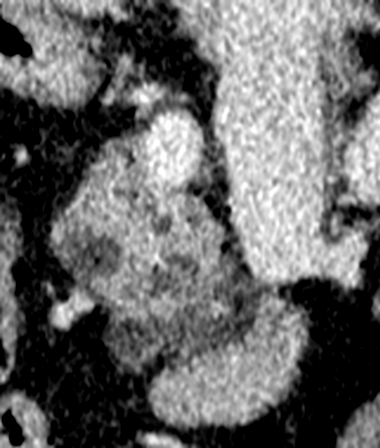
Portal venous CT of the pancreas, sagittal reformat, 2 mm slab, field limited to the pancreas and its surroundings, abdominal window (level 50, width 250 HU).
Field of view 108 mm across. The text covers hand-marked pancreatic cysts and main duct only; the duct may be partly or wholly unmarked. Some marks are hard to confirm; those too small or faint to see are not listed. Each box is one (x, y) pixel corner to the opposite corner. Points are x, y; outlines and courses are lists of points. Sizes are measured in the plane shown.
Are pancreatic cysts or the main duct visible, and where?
Four cystic areas are seen in the pancreas on this plane. They are listed from left to right, the upper first where one lies above another. The first is about 19 by 14 mm. The second measures about 6 mm. The third measures about 17 x 14 mm. The fourth measures about 3.8 x 1.4 cm. The third and fourth are parts of one lesion that join on other planes. The first measures about 5 HU, against about 75 HU in the tissue around it. The third measures about 35 HU. The attenuation of the fourth is about 10 HU. Outline of the first area: 74,225 80,229 88,227 98,235 107,234 115,238 122,252 118,268 115,271 86,278 69,266 71,258 64,248 63,236 66,229. Position of the second area: (152, 215) to (171, 235). The edge of the third area runs through 173,254 190,257 196,263 196,274 200,291 194,296 189,295 185,291 176,293 168,291 157,299 148,297 147,291 152,285 150,278 151,273 162,271 166,266 165,259. The edge of the fourth area runs through 189,306 193,306 206,318 228,315 234,325 234,334 239,340 213,346 206,352 192,356 181,339 167,335 147,346 137,357 130,356 107,340 126,318 140,321 153,316 168,324 171,332 176,326 176,316 186,320 184,311.